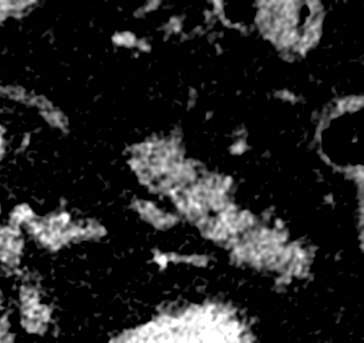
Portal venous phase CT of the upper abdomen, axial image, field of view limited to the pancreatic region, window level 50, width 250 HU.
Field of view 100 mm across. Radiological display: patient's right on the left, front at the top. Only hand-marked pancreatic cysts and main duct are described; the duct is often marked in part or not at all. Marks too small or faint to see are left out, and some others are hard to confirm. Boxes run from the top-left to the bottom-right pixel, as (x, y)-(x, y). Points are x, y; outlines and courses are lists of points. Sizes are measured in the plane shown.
Description: This slice shows a cyst in the pancreas, about 3 mm. Position of the cyst: (212, 214).
IMPRESSION: Cyst in the pancreas.